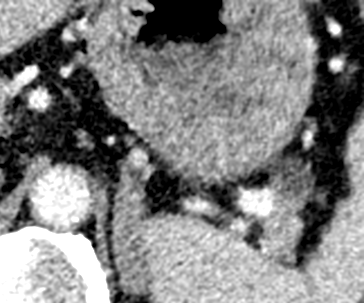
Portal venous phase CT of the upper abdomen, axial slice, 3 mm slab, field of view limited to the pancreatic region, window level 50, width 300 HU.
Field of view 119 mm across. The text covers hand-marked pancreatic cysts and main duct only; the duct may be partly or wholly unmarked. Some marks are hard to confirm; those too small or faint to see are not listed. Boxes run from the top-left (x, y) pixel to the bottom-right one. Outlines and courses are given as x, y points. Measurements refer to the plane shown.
There is a pancreatic cystic lesion, measuring about 1.5 x 1.0 cm on this slice. It measures about 15 HU. Position of the cyst: (269, 159) to (310, 194).